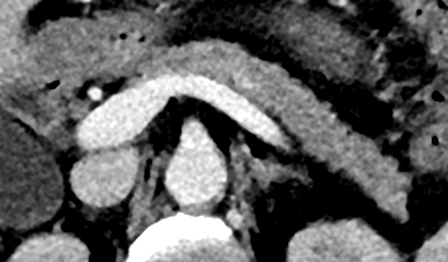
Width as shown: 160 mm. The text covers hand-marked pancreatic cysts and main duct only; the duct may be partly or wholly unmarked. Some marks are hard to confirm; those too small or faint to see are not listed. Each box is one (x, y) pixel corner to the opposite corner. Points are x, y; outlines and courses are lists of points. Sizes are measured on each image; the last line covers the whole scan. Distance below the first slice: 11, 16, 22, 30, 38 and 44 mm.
Portal venous phase CT of the upper abdomen, series of 7 axial images, cranial to caudal, soft-tissue window.
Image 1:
This slice does not pass through a cyst. The main duct crosses this plane, about 2 mm in diameter. Main duct at (185, 59).
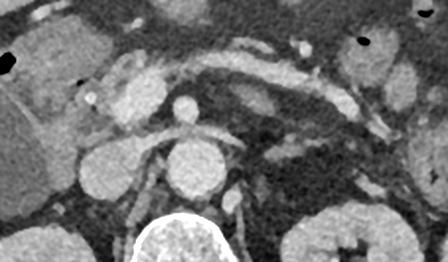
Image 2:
Pancreatic cystic lesion, about 4 mm in this plane. The main pancreatic duct is cut across, about 3 mm in diameter. Cyst at (128, 63). Main duct: (120, 83).
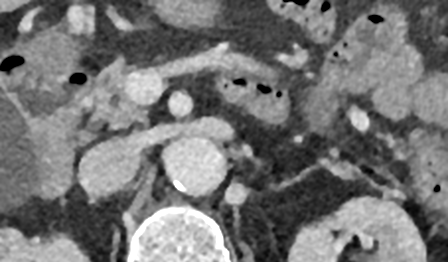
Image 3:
This slice shows a cystic lesion in the pancreas, about 4 mm. The main duct crosses this plane, about 3 mm wide. Cyst: (106, 79). Main duct at (114, 100).
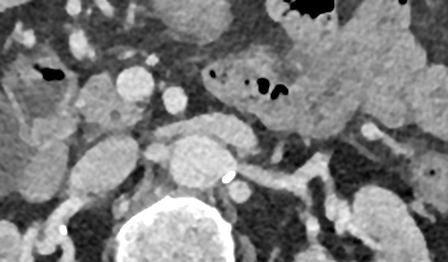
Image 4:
No pancreatic cyst is seen on this slice. The main pancreatic duct is cut across, about 3 mm in caliber. Main duct at (115, 114).
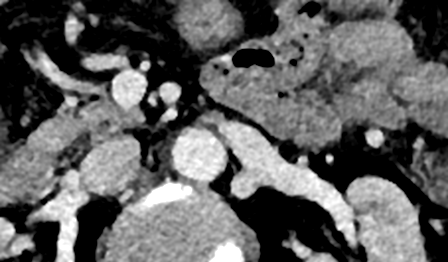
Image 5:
No pancreatic cyst is seen on this slice. The main pancreatic duct is cut across, about 3 mm in caliber. Main duct at (105, 123).
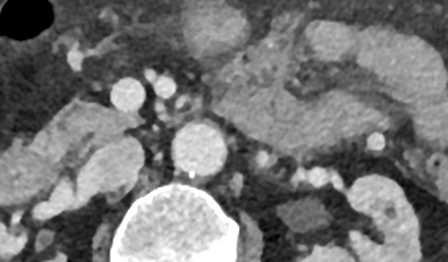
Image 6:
The main pancreatic duct is cut across, about 4 mm wide. Main duct: (88, 136).
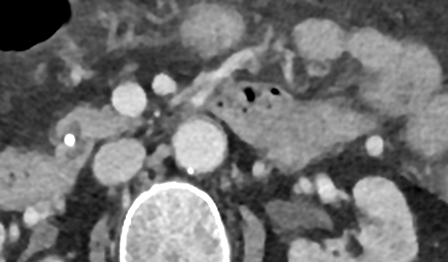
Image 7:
This slice shows a cystic lesion in the pancreas, about 5 mm. The main duct crosses this plane, about 4 mm in diameter. Cyst: (69, 122) to (80, 135). Main duct at (82, 145).
IMPRESSION: Three pancreatic cysts; the largest measures up to 12 mm. The main duct measures up to about 4 mm.